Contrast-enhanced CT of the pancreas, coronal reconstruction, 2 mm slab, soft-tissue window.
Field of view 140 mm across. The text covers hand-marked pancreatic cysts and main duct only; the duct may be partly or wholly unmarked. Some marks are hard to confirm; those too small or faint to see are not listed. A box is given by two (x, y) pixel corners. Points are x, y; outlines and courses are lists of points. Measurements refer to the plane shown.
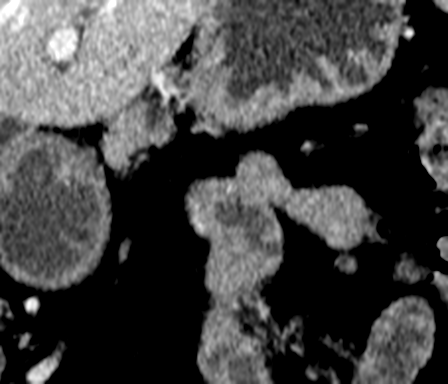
There is a pancreatic cyst, measuring about 9 x 6 mm on this plane. It measures about 15 HU, against about 65 HU in the tissue around it. The edge of the cyst runs through (151, 103) (154, 103) (163, 109) (164, 114) (162, 119) (155, 124) (152, 130) (147, 130) (145, 112).